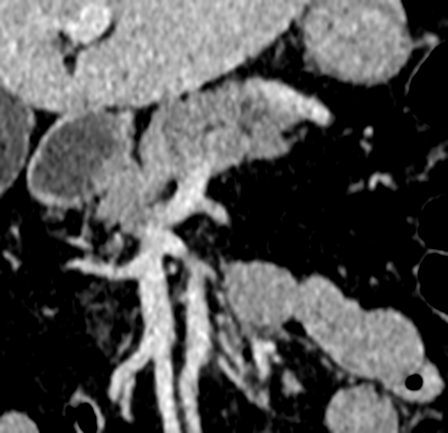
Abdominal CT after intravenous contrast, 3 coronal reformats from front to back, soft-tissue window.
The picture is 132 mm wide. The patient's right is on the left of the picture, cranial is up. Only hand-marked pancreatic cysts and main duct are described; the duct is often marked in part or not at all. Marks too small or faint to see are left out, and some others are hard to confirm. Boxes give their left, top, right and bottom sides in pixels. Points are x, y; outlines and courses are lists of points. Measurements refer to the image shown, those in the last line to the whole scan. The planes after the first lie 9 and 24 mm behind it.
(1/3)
Pancreatic cyst, about 4 mm in this plane. Cyst: (245, 129).
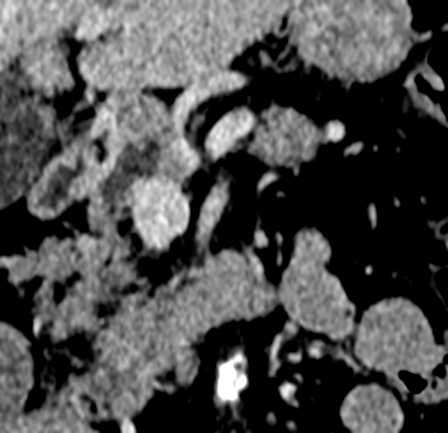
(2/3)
There is a pancreatic cyst, measuring about 22 x 10 mm on this plane. Its attenuation is about 20 HU; the surrounding tissue measures about 85 HU. The edge of the cyst runs through (150, 140) (156, 143) (159, 153) (159, 158) (155, 166) (138, 175) (127, 186) (122, 197) (114, 198) (103, 194) (101, 187) (106, 177) (114, 168) (116, 160) (126, 148) (129, 145) (133, 145) (142, 149).
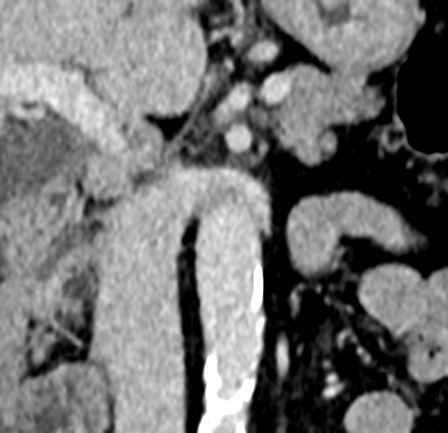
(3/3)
There is a pancreatic cyst, measuring about 9 x 8 mm on this plane. It measures about 0 HU. Cyst: left=61, top=277, right=90, bottom=301.
IMPRESSION: Three pancreatic cysts; the largest measures up to 24 mm.